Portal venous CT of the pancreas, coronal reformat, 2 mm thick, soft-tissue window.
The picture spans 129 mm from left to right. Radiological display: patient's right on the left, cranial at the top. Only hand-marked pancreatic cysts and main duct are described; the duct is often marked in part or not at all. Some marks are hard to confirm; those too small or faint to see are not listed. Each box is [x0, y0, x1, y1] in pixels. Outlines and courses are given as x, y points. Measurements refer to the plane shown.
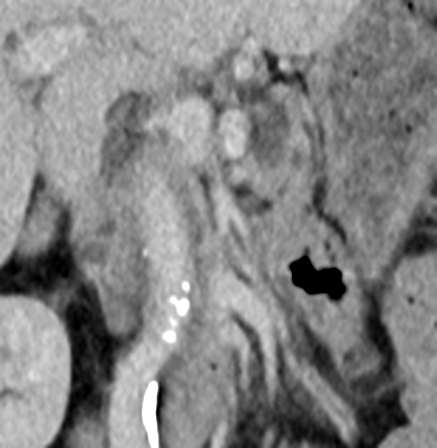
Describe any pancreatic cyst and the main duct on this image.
A single pancreatic lesion appears as two separate cystic areas that join on other planes. They are listed from left to right on the picture. The first measures about 4 mm. The second measures about 2.4 x 1.2 cm. The distance from the second to the main pancreatic duct is about 4 mm. The main duct crosses this plane, about 3 mm in caliber. First part at (103, 227). The edge of the second part runs through 249,85 271,86 271,94 273,97 286,105 287,121 285,127 281,130 281,147 278,151 278,159 275,162 259,162 255,155 249,150 248,137 252,127 249,117 251,115 260,115 264,110 259,106 248,106 243,104 240,91. Position of the main duct: (295, 154).